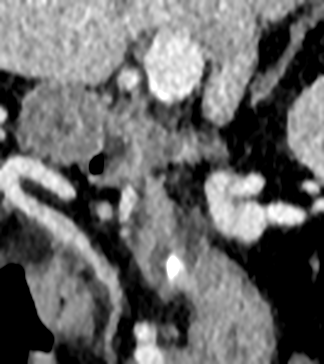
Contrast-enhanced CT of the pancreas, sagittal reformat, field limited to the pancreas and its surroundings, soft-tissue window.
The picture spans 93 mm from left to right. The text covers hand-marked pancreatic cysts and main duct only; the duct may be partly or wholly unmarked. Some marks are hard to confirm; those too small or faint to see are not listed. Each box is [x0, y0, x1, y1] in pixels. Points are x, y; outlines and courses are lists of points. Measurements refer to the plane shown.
FINDINGS: There is a pancreatic cystic lesion, measuring about 11 x 5 mm on this plane. The main duct crosses this plane, about 4 mm in diameter. The edge of the cyst runs through 158,241 166,245 168,256 159,275 153,278 150,272 150,257. Position of the main duct: (188, 245).
Impression: 11 mm cystic lesion in the pancreas. Main pancreatic duct up to about 4 mm in this view.